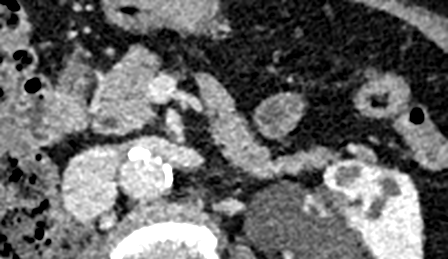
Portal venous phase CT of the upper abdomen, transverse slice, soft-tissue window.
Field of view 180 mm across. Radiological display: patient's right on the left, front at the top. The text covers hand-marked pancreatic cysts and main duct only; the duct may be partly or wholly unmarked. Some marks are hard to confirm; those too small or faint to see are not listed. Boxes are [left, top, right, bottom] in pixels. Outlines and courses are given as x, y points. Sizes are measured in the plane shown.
This slice does not pass through a cyst. The main duct crosses this plane, about 3 mm in caliber. Main duct: (129, 96).